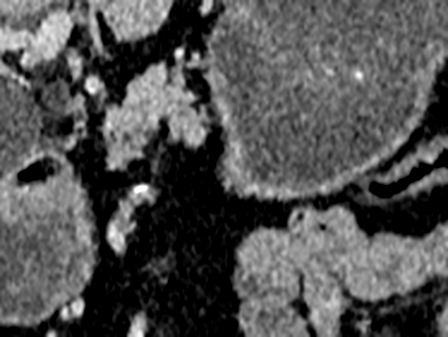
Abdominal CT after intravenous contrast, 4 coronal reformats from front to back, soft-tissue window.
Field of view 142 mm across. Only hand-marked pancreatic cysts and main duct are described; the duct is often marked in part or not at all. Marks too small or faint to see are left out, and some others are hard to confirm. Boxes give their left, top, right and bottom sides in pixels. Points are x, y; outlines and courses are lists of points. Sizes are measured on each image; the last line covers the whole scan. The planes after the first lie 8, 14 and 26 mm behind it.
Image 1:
There is a pancreatic cyst, measuring about 6 x 3 mm on this plane. Cyst at left=122, top=132, right=132, bottom=146.
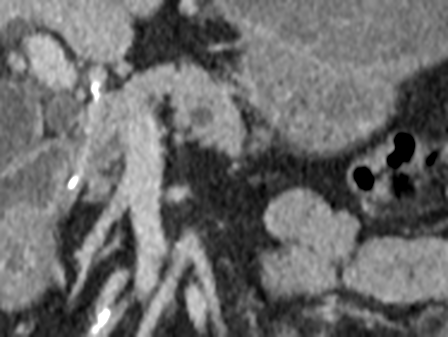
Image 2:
A cyst is seen in the pancreas; it measures about 8 x 6 mm here. The main pancreatic duct is cut across, about 3 mm in caliber. Position of the cyst: left=189, top=106, right=212, bottom=125. Position of the main duct: (114, 142).
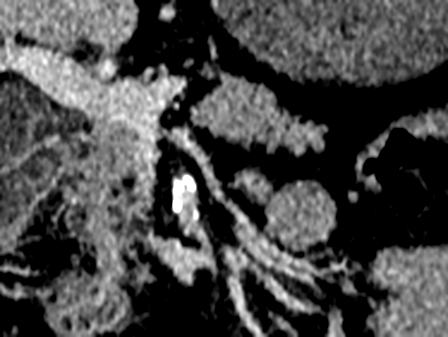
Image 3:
There is a pancreatic cyst, measuring about 4 mm on this plane. Cyst at (115, 191).
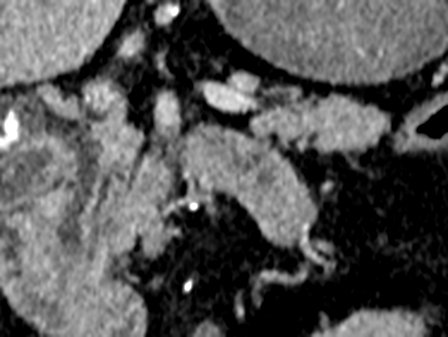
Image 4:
No pancreatic cyst is seen on this plane. The main duct crosses this plane, about 2 mm in diameter. Main duct at (102, 198).
Impression: Three cystic lesions of the pancreas, the largest 11 mm.